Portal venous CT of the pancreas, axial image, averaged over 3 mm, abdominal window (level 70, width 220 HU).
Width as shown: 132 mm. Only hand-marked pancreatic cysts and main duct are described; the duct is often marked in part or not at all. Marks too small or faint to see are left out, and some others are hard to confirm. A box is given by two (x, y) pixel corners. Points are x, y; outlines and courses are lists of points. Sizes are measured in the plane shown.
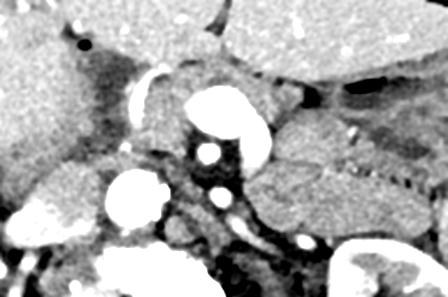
{"cysts": "No pancreatic cyst is seen on this slice.", "main duct": "The main duct crosses this plane, about 2 mm wide.", "position": "Position of the main duct: (219, 79).", "impression": "Main pancreatic duct up to about 2 mm in this view."}